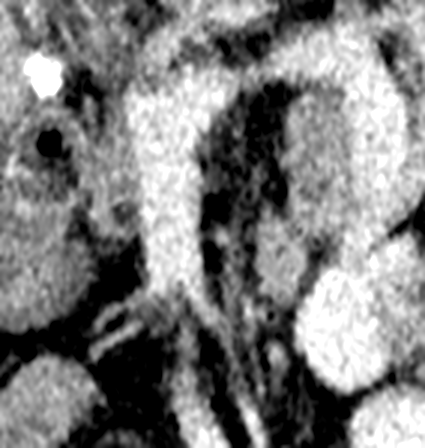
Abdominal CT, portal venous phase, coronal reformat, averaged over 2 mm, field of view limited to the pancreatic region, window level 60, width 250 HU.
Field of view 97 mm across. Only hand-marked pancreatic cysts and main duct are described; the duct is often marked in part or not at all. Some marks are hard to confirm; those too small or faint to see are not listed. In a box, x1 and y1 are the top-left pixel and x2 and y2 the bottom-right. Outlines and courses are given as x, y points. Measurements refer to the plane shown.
FINDINGS: Pancreatic cyst, about 6 x 5 mm in this plane. Cyst: x1=111 y1=202 x2=137 y2=223.
Summary: Pancreatic cyst.